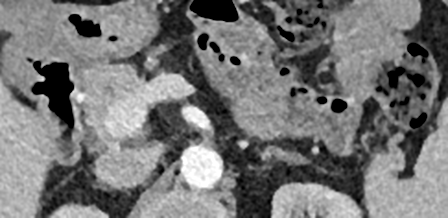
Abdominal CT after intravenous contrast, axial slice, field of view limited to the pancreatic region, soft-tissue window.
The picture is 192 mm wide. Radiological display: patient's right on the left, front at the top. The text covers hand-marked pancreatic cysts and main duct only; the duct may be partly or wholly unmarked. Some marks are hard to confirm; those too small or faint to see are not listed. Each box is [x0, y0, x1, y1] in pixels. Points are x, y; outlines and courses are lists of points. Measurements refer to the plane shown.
No pancreatic cyst is seen on this slice. The main duct crosses this plane, about 3 mm in diameter. Main duct at (108, 88).